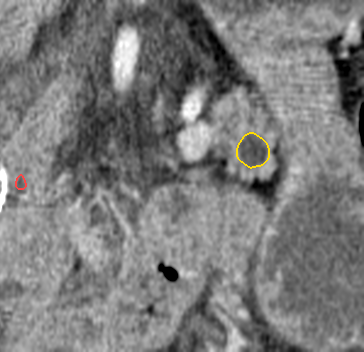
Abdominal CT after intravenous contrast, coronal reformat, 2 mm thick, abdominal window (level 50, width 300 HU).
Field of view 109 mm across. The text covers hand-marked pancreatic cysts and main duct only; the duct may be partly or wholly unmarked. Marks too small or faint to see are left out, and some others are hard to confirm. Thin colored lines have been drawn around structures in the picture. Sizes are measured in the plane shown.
The yellow outline marks a pancreatic cyst. The red outline marks the main pancreatic duct. This plane shows a cystic lesion in the pancreas, about 10 x 9 mm. The main duct crosses this plane, about 3 mm in caliber.